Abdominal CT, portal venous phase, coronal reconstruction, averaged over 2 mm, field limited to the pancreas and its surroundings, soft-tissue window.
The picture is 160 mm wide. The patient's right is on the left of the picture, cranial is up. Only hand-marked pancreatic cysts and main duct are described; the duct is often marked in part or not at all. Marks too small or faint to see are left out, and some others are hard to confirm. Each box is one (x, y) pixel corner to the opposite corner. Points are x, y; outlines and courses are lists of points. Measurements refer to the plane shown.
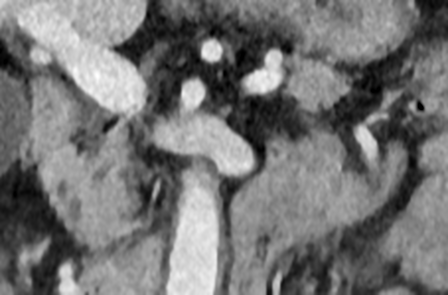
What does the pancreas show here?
This plane shows a cystic lesion in the pancreas, about 10 by 4 mm. The main duct crosses this plane, about 3 mm in caliber. Cyst at (69, 196) to (80, 224). Main duct at (100, 175).